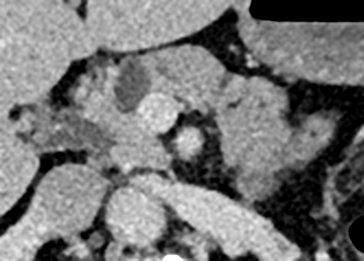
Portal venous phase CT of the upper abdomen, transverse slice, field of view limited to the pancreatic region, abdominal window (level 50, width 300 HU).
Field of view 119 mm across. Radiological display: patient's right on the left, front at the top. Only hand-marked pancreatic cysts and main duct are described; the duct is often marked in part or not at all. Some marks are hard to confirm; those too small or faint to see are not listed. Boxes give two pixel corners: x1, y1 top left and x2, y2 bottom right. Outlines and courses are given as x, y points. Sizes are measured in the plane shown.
Description: This slice shows a cystic lesion in the pancreas, about 1.9 x 1.2 cm. Its attenuation is about 10 HU; the surrounding tissue measures about 90 HU. The main pancreatic duct is cut across, about 3 mm wide. The edge of the cyst runs through 129,57 139,59 149,75 150,85 147,93 137,104 134,111 122,113 116,106 114,85 125,60. Main duct: (163, 70).
IMPRESSION: Pancreatic cystic lesion, up to 19 mm. Main duct up to about 3 mm wide where seen.